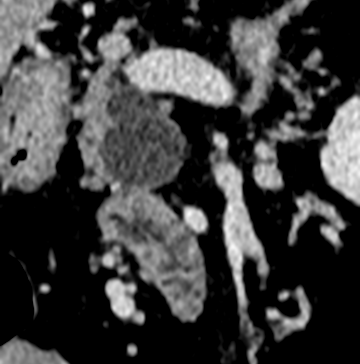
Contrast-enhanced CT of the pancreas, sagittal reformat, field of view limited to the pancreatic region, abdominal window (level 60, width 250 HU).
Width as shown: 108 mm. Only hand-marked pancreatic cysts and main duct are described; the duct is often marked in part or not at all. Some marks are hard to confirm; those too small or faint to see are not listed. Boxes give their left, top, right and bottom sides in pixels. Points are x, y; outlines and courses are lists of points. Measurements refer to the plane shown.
Description: There is a pancreatic cystic lesion, measuring about 35 x 25 mm on this plane. Its attenuation is about 5 HU. The main duct crosses this plane, about 2 mm wide. Cyst: left=99, top=81, right=186, bottom=188. Main duct at (89, 142).
Conclusion: Pancreatic cystic lesion, up to 35 mm. Main pancreatic duct up to about 2 mm in this view.